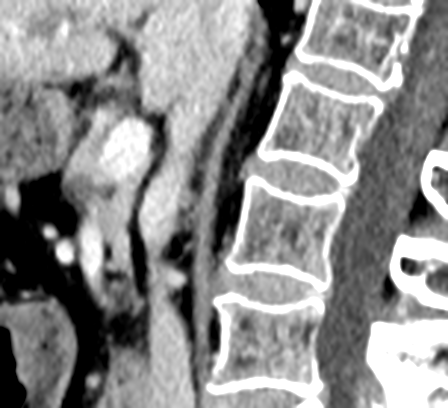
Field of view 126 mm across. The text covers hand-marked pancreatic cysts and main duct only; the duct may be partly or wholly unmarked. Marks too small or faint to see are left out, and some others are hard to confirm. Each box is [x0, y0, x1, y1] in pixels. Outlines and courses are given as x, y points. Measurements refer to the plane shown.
Abdominal CT after intravenous contrast, sagittal reformatted image, 2 mm slab, abdominal window (level 50, width 250 HU).
FINDINGS: Two pancreatic cysts are seen on this plane. They are listed from left to right on the picture. The first measures about 10 by 8 mm. The second measures about 10 by 5 mm. Position of the first cyst: [63, 183, 97, 211]. Second cyst at [115, 278, 132, 311].
Impression: Two cystic lesions of the pancreas on this image.